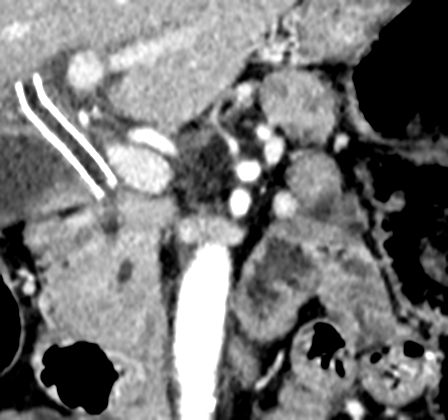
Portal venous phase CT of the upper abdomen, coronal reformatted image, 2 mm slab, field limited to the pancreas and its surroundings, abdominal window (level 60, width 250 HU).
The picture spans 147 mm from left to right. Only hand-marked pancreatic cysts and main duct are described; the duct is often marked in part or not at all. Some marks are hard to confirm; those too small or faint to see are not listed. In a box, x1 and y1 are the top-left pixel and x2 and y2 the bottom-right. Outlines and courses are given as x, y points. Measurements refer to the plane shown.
No pancreatic cyst is seen on this plane. The main duct crosses this plane, about 4 mm in diameter. Position of the main duct: (125, 271).